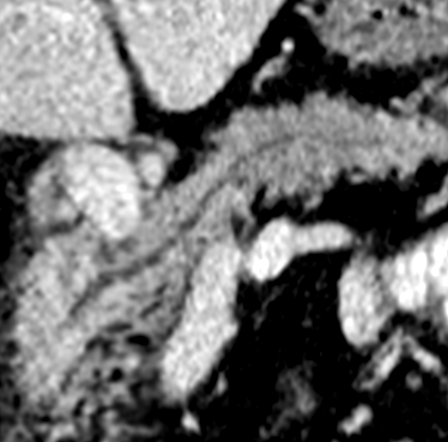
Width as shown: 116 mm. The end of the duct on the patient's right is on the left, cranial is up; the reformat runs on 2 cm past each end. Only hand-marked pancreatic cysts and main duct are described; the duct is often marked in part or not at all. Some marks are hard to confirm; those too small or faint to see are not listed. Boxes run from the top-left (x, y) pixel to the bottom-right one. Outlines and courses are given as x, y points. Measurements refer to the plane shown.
Portal venous phase CT of the upper abdomen, curved planar reformat along the main pancreatic duct, window level 60, width 250 HU.
- Main duct: The main pancreatic duct can be followed for about 80 mm in one stretch, and one shorter segment is also cut; it is about 3 mm in caliber.
- Position: Course of the first duct segment: 74,310 116,274 164,247 208,194 251,155 298,134. Course of the second duct segment: 341,138 374,140.
- Impression: Main duct up to about 3 mm wide where seen.